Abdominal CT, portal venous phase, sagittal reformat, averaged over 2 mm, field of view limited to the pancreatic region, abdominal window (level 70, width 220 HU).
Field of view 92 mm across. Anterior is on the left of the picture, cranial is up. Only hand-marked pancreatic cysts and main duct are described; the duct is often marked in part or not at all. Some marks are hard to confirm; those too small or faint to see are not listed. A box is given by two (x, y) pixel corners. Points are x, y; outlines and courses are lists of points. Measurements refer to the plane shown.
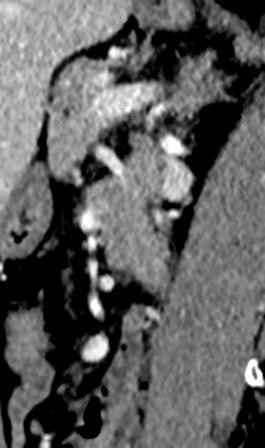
FINDINGS: This plane does not pass through a cyst. The main duct crosses this plane, about 3 mm wide. Position of the main duct: (66, 112).
Summary: Main pancreatic duct up to about 3 mm in this view.